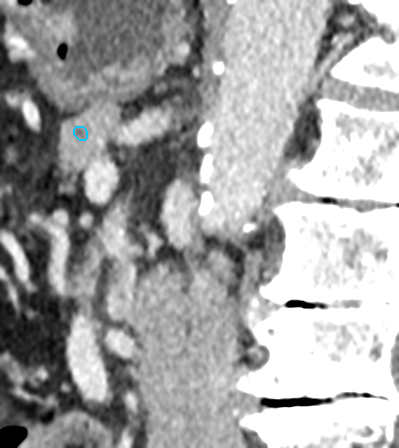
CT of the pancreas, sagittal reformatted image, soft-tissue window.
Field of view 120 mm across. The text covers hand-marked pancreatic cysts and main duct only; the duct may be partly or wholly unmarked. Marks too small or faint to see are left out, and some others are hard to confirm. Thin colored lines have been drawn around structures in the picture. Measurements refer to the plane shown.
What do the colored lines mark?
The structure outlined in blue is the main pancreatic duct. No pancreatic cyst is seen on this plane. The main pancreatic duct is cut across, about 3 mm in caliber.